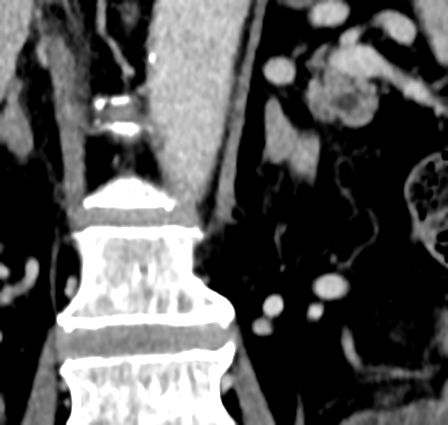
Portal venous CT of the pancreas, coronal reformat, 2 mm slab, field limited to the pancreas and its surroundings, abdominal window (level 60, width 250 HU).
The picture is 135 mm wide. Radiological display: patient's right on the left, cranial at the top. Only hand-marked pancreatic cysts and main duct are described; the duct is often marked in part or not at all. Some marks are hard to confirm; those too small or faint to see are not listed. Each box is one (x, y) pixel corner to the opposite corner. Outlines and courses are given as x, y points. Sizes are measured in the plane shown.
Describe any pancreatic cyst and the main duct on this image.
A cyst is seen in the pancreas; it measures about 8 x 5 mm here. Cyst at (333, 99) to (357, 114).